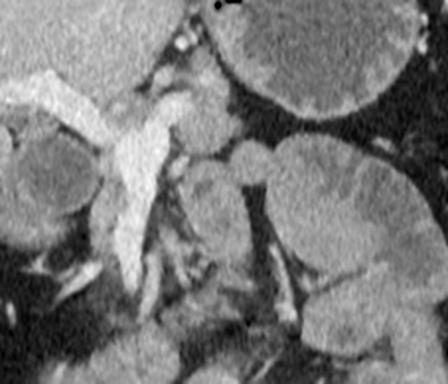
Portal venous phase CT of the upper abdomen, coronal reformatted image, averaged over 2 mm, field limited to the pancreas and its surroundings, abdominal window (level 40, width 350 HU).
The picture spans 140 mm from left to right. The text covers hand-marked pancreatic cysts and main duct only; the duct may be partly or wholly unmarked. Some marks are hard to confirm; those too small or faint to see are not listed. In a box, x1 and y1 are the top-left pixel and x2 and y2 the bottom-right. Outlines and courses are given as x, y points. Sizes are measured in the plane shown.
A cystic lesion is seen in the pancreas; it measures about 4 mm here. It lies less than 1 mm from the main pancreatic duct on this image. The main pancreatic duct is cut across, about 2 mm wide. Cyst at (120, 188). Main duct at (114, 199).